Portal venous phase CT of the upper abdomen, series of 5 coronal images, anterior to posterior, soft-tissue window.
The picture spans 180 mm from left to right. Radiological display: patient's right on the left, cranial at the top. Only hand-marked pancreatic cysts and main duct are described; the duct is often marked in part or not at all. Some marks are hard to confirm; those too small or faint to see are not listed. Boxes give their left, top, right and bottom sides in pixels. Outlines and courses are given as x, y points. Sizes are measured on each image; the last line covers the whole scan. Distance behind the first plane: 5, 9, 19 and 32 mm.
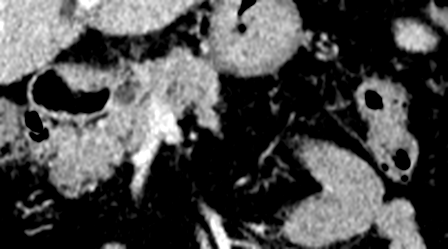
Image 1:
Pancreatic cyst, about 9 by 7 mm in this plane. The main pancreatic duct meets this plane in two places, about 3 mm in caliber. Cyst at left=115, top=82, right=132, bottom=103. First duct segment at (147, 95). Second duct segment at (200, 89).
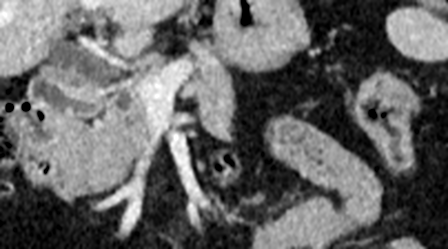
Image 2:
Pancreatic cyst, about 7 by 5 mm in this plane. The main pancreatic duct is cut across, about 3 mm wide. Position of the cyst: left=117, top=96, right=128, bottom=111. Main duct at (128, 120).
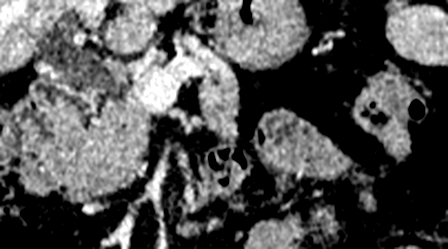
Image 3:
There is a pancreatic cyst, measuring about 3 mm on this plane. The main pancreatic duct meets this plane in two places, about 3 mm in caliber. Cyst at (215, 82). First duct segment: (124, 128). Second duct segment at (218, 107).
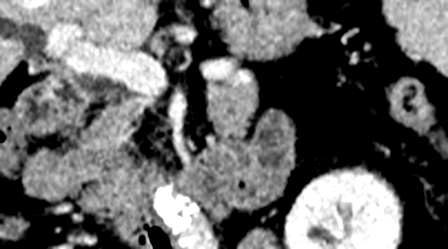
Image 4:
No pancreatic cyst is seen on this plane. The main duct crosses this plane, about 3 mm in caliber. Main duct at (230, 111).
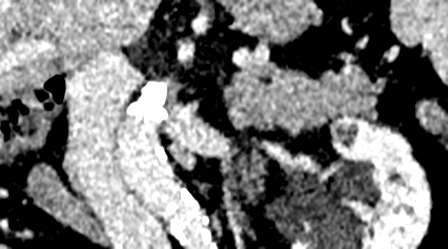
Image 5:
Pancreatic cyst, about 6 by 4 mm in this plane. Position of the cyst: left=260, top=72, right=271, bottom=85.
Summary: Three cystic lesions of the pancreas, the largest 17 mm. Main pancreatic duct up to about 4 mm.